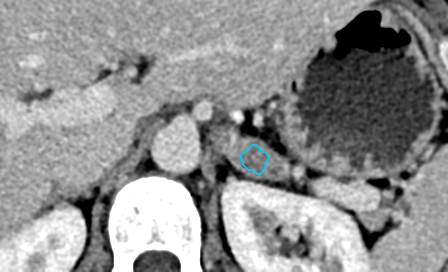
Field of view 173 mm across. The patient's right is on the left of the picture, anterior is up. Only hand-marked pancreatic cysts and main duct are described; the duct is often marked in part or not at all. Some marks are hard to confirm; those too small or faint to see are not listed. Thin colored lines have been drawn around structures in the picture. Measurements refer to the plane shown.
Portal venous phase CT of the upper abdomen, axial image, 3 mm thick, field limited to the pancreas and its surroundings, window level 70, width 220 HU.
Description: The blue outline marks the main pancreatic duct. This slice does not pass through a cyst. The main duct crosses this plane, about 11 mm in diameter.
Summary: Main duct up to about 11 mm wide where seen.